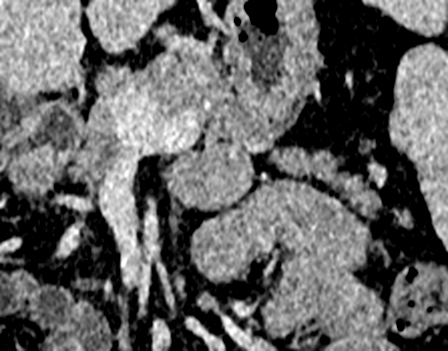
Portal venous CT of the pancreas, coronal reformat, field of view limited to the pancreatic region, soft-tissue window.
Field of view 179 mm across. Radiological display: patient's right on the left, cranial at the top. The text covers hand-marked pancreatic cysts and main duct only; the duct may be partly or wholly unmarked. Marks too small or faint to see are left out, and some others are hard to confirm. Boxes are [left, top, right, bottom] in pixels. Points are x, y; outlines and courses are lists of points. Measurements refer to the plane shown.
On this image: This plane shows a cyst in the pancreas, about 6 by 2 mm. Position of the cyst: [220, 117, 224, 131].
Impression: Cyst in the pancreas.